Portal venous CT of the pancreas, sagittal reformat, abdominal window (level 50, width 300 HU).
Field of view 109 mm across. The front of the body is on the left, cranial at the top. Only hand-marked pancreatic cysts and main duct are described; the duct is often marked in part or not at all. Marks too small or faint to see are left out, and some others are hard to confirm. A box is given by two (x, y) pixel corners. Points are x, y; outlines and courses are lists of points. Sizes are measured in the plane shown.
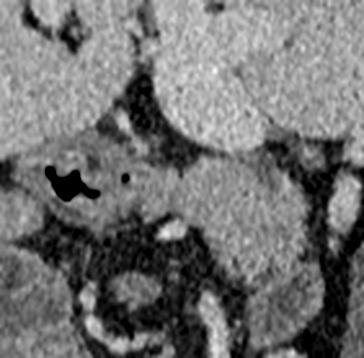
- Cysts: Pancreatic cyst, about 6 x 2 mm in this plane.
- Position: Cyst at (277, 224)-(289, 239).
- Impression: Pancreatic cyst, up to 6 mm.